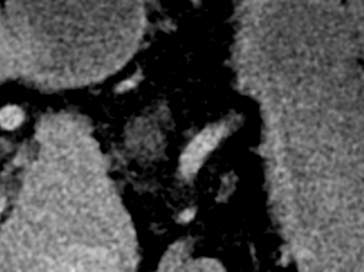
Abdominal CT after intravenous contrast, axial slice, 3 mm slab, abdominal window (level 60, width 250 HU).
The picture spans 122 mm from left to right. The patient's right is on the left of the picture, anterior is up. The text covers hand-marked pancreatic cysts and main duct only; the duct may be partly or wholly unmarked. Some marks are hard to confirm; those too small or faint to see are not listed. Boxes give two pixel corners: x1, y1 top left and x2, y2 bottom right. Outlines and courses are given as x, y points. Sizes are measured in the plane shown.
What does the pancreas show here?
There is a pancreatic cystic lesion, measuring about 16 x 14 mm on this slice. Its attenuation is about 0 HU. Position of the cyst: x1=124 y1=117 x2=164 y2=163.